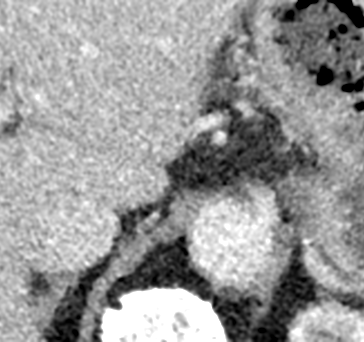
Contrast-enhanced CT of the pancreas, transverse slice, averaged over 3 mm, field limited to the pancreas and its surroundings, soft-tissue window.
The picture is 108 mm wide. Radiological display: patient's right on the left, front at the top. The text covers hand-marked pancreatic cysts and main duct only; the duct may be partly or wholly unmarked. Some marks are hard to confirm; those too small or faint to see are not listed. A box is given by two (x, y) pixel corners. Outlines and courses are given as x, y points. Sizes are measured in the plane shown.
Findings: Pancreatic cystic lesion, about 9 x 6 mm in this plane. It measures about 15 HU. The edge of the cyst runs through (214, 81) (226, 81) (231, 83) (237, 90) (236, 96) (227, 102) (217, 98) (210, 93) (207, 88) (208, 85).
Impression: Pancreatic cystic lesion.